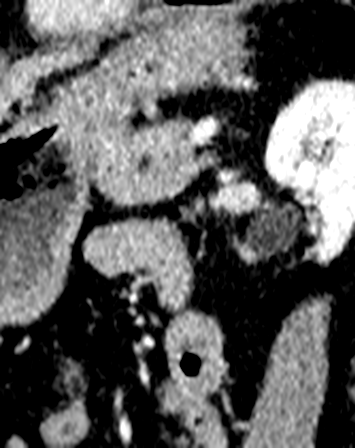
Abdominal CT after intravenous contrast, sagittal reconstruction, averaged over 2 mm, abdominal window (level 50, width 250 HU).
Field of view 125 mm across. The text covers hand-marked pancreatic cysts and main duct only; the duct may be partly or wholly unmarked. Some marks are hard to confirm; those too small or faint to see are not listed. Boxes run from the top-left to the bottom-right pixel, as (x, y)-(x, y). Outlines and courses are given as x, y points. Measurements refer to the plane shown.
Pancreatic cyst, about 8 x 5 mm in this plane. The main pancreatic duct is cut across, about 2 mm in diameter. Cyst: (136, 153)-(151, 174). Main duct at (109, 168).